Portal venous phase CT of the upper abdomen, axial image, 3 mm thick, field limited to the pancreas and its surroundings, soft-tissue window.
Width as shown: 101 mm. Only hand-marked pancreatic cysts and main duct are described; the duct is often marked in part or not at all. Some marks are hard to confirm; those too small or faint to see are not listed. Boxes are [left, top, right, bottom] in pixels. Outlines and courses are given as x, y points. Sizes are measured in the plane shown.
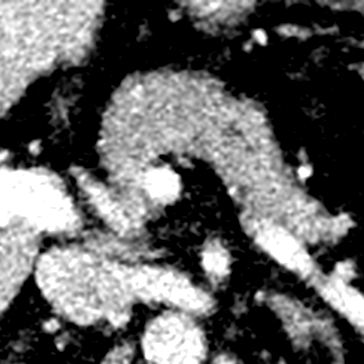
There is a pancreatic cyst, measuring about 5 mm on this slice. Cyst at [224, 124, 241, 135].